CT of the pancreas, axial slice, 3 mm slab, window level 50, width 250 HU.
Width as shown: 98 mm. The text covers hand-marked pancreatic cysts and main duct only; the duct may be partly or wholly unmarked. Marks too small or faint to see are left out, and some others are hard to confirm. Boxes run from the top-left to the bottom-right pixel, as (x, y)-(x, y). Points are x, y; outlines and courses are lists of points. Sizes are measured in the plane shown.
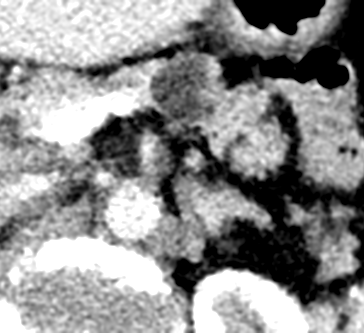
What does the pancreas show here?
Pancreatic cyst, about 19 x 18 mm in this plane. Its attenuation is about 15 HU. The main duct is cut in two separate segments on this slice, about 3 mm in diameter. Cyst: (150, 57)-(215, 123). First duct segment at (111, 87). Second duct segment at (130, 83).